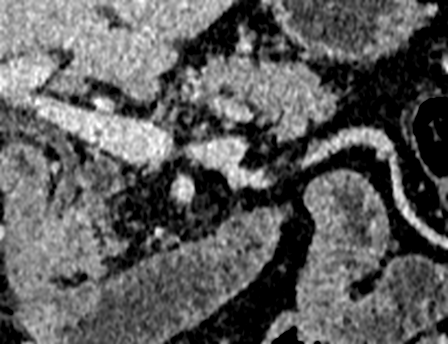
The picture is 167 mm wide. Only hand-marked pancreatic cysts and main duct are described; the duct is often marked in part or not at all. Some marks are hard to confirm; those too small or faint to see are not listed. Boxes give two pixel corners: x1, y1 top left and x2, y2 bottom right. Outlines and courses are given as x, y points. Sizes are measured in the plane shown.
CT of the pancreas, coronal reconstruction, abdominal window (level 50, width 250 HU).
FINDINGS: A cyst is seen in the pancreas; it measures about 12 by 11 mm here. Its attenuation is about 5 HU. The edge of the cyst runs through 100,168 106,168 114,172 116,175 111,188 104,197 101,197 97,193 93,192 90,189 89,182 85,178 85,175 89,170.
Conclusion: Pancreatic cyst.